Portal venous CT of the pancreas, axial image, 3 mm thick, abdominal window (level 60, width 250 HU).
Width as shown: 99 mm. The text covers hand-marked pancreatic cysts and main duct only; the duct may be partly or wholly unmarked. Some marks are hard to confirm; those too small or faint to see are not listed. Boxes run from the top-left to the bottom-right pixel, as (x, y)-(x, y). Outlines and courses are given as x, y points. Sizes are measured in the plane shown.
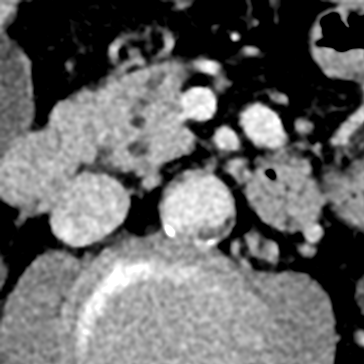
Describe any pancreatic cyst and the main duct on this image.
This slice shows a cyst in the pancreas, about 6 by 4 mm. Position of the cyst: (127, 141)-(148, 156).